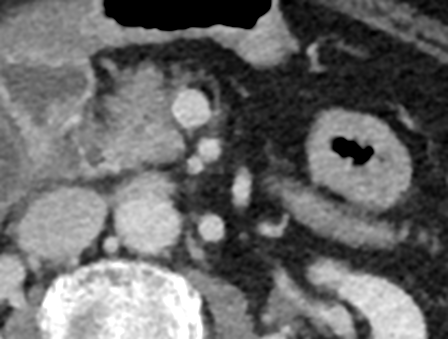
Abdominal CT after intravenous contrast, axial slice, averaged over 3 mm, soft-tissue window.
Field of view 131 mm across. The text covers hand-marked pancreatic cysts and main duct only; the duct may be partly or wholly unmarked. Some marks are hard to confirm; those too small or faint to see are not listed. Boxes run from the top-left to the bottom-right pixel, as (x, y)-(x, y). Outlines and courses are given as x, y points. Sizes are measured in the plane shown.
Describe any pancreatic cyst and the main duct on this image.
No pancreatic cyst is seen on this slice. The main pancreatic duct is cut across, about 3 mm in diameter. Main duct at (138, 129).